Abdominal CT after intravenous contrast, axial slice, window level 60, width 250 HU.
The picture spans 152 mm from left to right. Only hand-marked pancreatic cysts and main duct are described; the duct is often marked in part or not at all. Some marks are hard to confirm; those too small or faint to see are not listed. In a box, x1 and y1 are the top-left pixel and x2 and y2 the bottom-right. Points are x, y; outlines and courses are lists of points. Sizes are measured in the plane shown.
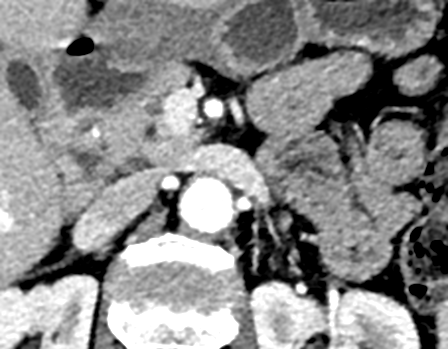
FINDINGS: This slice does not pass through a cyst. The main pancreatic duct is cut across, about 4 mm wide. Main duct: (150, 131).
IMPRESSION: Main pancreatic duct up to about 4 mm in this view.